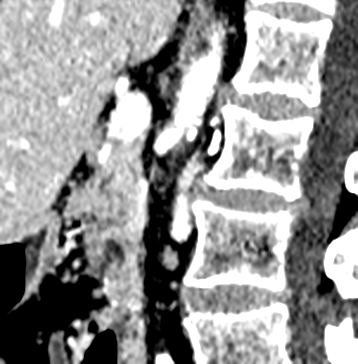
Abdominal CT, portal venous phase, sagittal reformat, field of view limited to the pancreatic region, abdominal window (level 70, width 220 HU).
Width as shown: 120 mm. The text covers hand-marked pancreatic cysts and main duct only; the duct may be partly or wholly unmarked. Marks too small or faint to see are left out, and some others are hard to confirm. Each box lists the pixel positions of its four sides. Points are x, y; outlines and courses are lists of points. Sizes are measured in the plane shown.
{"cysts": "This plane shows a cyst in the pancreas, about 13 by 8 mm.", "main duct": "The main pancreatic duct is cut across, about 3 mm in diameter.", "position": "The edge of the cyst runs through (110, 239) (119, 245) (123, 259) (120, 261) (114, 258) (104, 266) (103, 275) (100, 276) (99, 266) (102, 261) (102, 253) (107, 240). Main duct: (104, 182).", "impression": "Cyst in the pancreas. Main pancreatic duct up to about 3 mm in this view."}